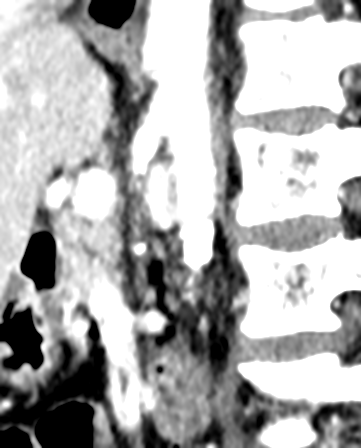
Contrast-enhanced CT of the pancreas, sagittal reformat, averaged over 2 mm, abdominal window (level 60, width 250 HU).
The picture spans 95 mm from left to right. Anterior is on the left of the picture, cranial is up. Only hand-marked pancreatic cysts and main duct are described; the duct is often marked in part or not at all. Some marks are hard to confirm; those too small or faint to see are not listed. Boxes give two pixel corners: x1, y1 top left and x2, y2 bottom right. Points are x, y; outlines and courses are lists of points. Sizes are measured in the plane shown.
No pancreatic cyst is seen on this plane. The main duct crosses this plane, about 2 mm in diameter. Main duct: (86, 249).